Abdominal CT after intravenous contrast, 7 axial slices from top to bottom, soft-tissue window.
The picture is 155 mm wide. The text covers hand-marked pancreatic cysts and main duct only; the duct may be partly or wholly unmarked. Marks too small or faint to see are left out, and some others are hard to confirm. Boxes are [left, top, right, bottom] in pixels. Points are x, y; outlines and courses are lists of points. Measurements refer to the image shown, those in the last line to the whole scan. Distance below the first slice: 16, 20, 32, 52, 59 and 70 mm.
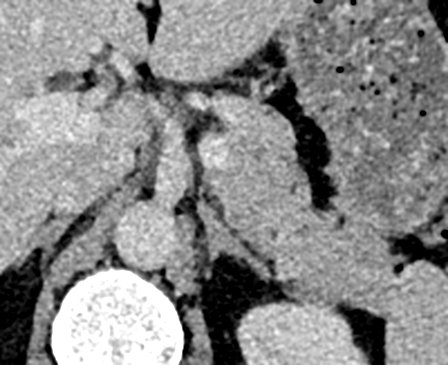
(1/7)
A cystic lesion is seen in the pancreas; it measures about 3 mm here. The main pancreatic duct is cut across, about 2 mm in caliber. Position of the cyst: (273, 235). Main duct at (260, 151).
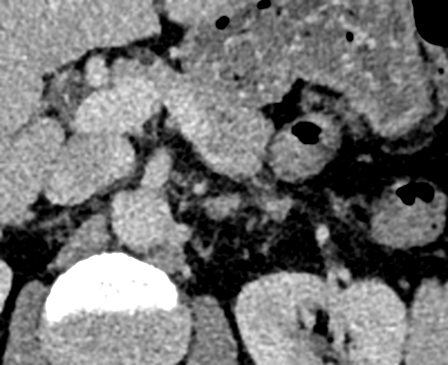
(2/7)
There is a pancreatic cystic lesion, measuring about 6 x 5 mm on this slice. The main duct can be followed for about 10 mm on this slice, about 2 mm in caliber. Cyst at [139, 52, 154, 65]. Course of the main duct: 214,109 229,119.
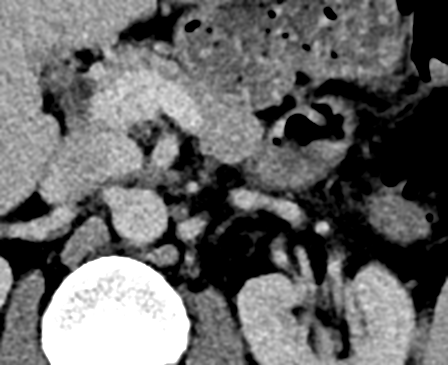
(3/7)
The main pancreatic duct is cut across, about 3 mm wide. Position of the main duct: (174, 77).
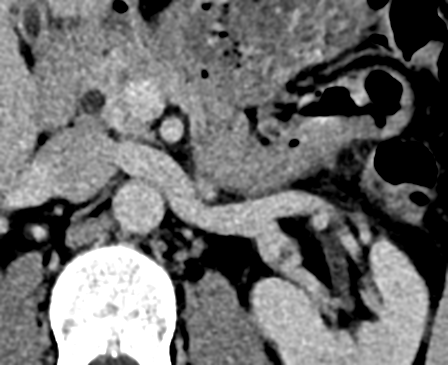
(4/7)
This slice does not pass through a cyst. The main duct crosses this plane, about 3 mm wide. Position of the main duct: (124, 76).
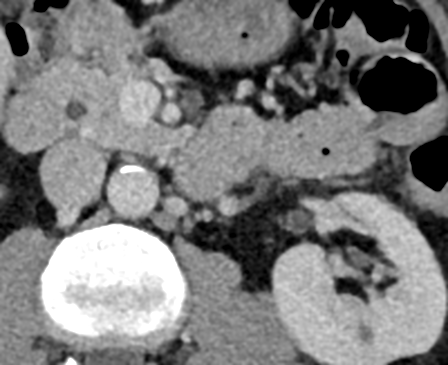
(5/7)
No pancreatic cyst is seen on this slice. The main pancreatic duct is cut across, about 3 mm wide. Position of the main duct: (105, 114).
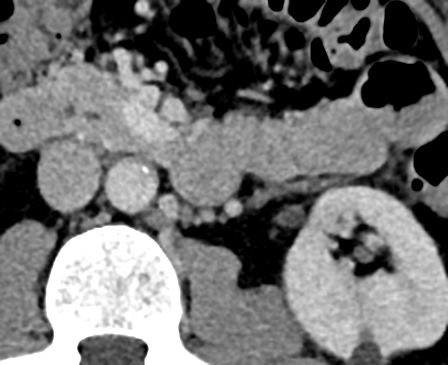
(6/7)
No pancreatic cyst is seen on this slice. The main duct crosses this plane, about 3 mm wide. Main duct at (88, 115).
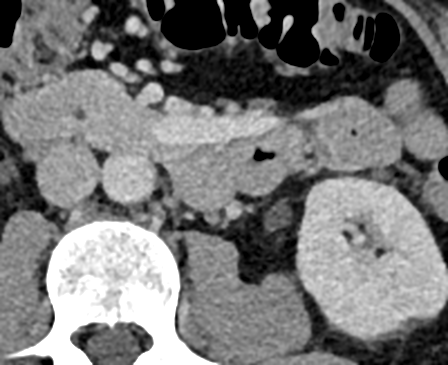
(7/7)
There is a pancreatic cystic lesion, measuring about 5 mm on this slice. Cyst at (79, 114).
Conclusion: Three cystic lesions of the pancreas, the largest 6 mm. The main duct measures up to about 3 mm.